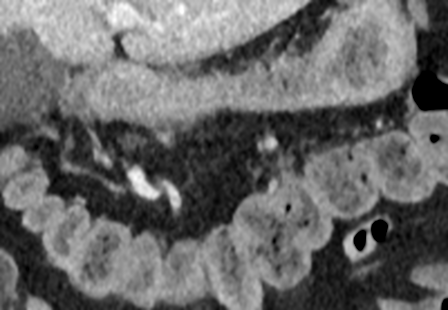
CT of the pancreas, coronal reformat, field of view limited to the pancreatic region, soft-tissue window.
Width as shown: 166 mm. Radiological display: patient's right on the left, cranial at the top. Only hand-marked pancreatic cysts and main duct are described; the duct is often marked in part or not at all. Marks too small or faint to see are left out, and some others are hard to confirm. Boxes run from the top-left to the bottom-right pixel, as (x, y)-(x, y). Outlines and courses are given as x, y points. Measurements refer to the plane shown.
This plane shows a cyst in the pancreas, about 8 by 7 mm. Cyst: (120, 132)-(139, 150).